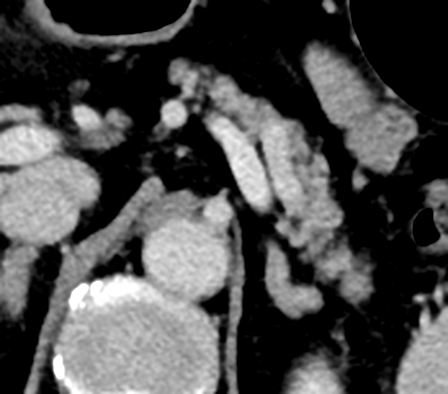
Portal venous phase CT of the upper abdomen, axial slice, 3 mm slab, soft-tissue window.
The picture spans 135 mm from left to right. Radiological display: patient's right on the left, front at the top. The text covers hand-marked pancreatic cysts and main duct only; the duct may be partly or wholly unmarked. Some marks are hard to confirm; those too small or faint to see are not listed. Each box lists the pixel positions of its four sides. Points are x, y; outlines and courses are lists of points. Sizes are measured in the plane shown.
Findings: A cyst is seen in the pancreas; it measures about 5 mm here. Cyst at (357, 263).
IMPRESSION: Pancreatic cyst.